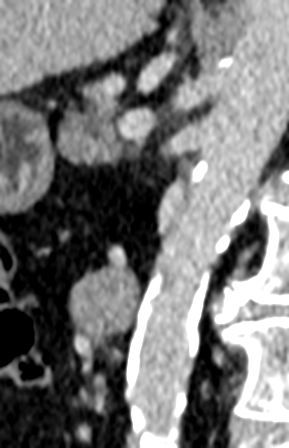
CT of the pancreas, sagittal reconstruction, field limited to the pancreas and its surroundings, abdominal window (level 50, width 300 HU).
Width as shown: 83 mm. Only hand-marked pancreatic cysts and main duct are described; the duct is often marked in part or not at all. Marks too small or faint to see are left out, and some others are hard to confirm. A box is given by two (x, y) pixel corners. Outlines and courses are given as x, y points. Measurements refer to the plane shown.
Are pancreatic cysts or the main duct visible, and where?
This plane shows a cystic lesion in the pancreas, about 3 mm. Cyst at (94, 134).